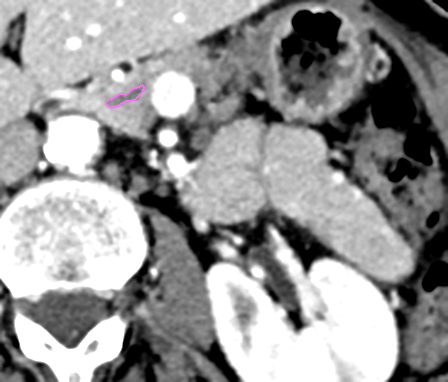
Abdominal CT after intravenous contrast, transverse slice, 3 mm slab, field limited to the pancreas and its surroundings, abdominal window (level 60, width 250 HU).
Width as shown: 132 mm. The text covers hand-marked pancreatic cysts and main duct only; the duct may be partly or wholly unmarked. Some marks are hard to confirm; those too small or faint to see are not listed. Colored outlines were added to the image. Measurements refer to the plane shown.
- Outlines: The pink outline marks the main pancreatic duct.
- Cysts: No pancreatic cyst is seen on this slice.
- Main duct: A 12 mm stretch of the main pancreatic duct lies in the plane, about 3 mm wide.
- Impression: Main pancreatic duct up to about 3 mm in this view.